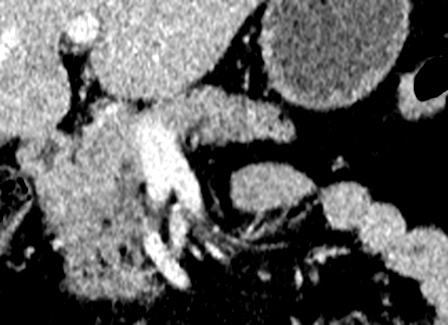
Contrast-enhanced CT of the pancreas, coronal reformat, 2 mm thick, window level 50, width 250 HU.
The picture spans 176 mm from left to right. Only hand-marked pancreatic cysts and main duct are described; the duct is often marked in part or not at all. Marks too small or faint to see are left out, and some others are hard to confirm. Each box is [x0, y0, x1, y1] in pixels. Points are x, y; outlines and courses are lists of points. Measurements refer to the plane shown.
- Cysts: A cystic lesion is seen in the pancreas; it measures about 5 mm here.
- Position: Position of the cyst: [120, 161, 130, 171].
- Impression: Pancreatic cystic lesion.